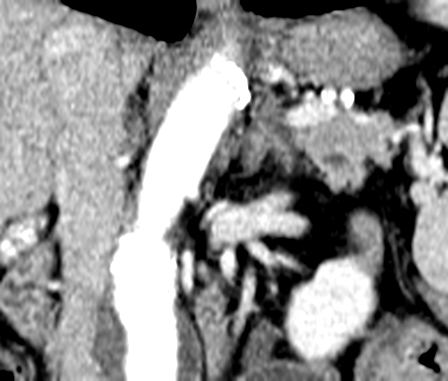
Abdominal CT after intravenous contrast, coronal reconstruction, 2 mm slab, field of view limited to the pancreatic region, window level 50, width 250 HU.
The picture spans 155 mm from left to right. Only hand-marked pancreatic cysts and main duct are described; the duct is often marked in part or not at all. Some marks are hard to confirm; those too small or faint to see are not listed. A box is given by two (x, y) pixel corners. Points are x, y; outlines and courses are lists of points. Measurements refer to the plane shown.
This plane shows a cystic lesion in the pancreas, about 8 by 5 mm. Cyst at (323, 152)-(345, 165).